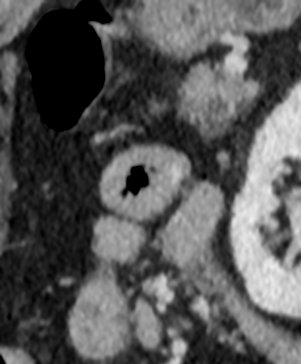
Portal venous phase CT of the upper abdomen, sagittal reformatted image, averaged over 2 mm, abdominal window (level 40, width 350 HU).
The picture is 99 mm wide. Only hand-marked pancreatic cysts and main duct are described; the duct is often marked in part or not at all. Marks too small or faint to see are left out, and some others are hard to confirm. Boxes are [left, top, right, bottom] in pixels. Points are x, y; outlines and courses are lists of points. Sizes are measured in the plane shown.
- Cysts: Pancreatic cyst, about 8 x 7 mm in this plane.
- Measurements: It measures about 10 HU.
- Position: The edge of the cyst runs through 217,95 226,104 227,110 217,116 207,116 206,112 208,101.
- Impression: Pancreatic cyst, up to 8 mm.